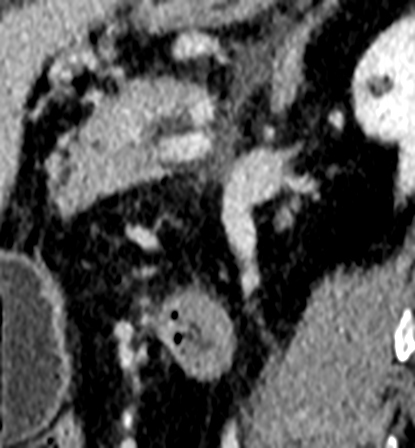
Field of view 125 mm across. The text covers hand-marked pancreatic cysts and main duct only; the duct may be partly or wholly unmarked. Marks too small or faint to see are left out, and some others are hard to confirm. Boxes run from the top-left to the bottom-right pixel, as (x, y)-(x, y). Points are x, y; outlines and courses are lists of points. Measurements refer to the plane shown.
CT of the pancreas, sagittal reformatted image, 2 mm thick, field limited to the pancreas and its surroundings, abdominal window (level 50, width 250 HU).
- Cysts: No pancreatic cyst is seen on this plane.
- Main duct: The main duct crosses this plane, about 2 mm in diameter.
- Position: Main duct: (96, 145).
- Impression: Main pancreatic duct up to about 2 mm in this view.